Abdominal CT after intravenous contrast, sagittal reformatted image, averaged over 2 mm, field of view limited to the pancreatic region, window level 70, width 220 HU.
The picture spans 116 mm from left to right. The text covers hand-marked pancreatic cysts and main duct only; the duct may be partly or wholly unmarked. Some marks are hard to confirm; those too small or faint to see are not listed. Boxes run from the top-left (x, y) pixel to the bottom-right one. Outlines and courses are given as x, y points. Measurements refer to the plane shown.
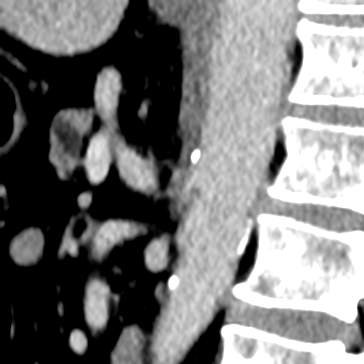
On this image: A cystic lesion is seen in the pancreas; it measures about 13 x 7 mm here. Its attenuation is about 5 HU. Position of the cyst: (53, 117) to (80, 154).
Summary: 13 mm cystic lesion in the pancreas.